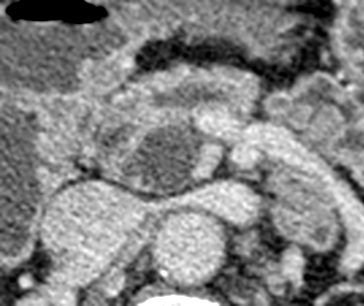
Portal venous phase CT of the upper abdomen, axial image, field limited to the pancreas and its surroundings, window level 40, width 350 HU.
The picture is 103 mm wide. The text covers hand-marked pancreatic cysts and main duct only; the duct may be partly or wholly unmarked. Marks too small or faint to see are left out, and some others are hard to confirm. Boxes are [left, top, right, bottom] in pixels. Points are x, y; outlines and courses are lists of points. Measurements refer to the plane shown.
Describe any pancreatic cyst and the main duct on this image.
A cystic lesion is seen in the pancreas; it measures about 22 by 18 mm here. Its attenuation is about 5 HU; the surrounding tissue measures about 80 HU. It lies about 6 mm from the main duct. The main pancreatic duct runs in this plane for about 20 mm, about 4 mm in caliber. Position of the cyst: [123, 125, 195, 189]. The main duct runs through 158,99 190,96 220,96.